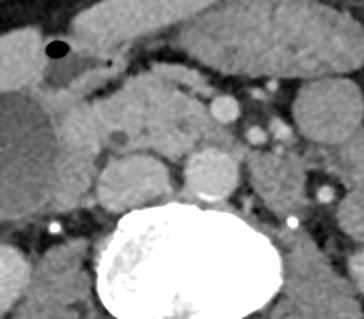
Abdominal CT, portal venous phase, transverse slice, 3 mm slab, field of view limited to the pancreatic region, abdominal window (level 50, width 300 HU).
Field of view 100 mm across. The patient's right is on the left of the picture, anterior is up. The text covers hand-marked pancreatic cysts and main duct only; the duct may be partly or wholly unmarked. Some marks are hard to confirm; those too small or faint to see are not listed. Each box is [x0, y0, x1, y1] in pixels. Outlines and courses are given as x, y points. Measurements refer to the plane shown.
Description: A cyst is seen in the pancreas; it measures about 4 mm here. The main duct crosses this plane, about 2 mm in diameter. Position of the cyst: (182, 124). Main duct at (144, 131).
IMPRESSION: Cyst in the pancreas. Main duct up to about 2 mm wide where seen.